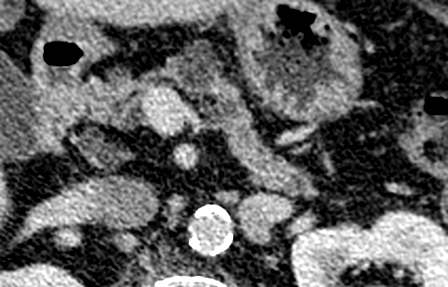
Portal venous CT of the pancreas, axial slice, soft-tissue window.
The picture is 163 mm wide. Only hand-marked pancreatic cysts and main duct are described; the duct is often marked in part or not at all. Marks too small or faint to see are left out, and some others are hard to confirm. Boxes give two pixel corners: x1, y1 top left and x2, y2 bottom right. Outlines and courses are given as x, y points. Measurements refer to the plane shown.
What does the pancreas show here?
Two pancreatic cystic lesions are seen on this slice. From left to right on the picture: The first measures about 16 x 13 mm. The second measures about 6 x 5 mm. The first measures about 10 HU. Position of the first cyst: x1=177 y1=44 x2=211 y2=88. Position of the second cyst: x1=222 y1=100 x2=236 y2=113.